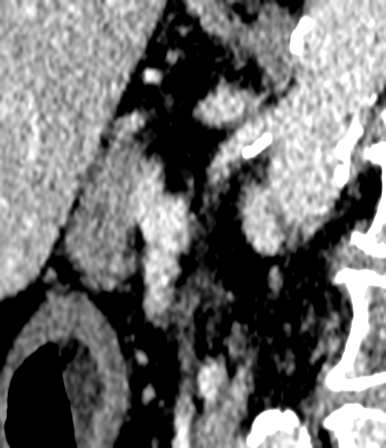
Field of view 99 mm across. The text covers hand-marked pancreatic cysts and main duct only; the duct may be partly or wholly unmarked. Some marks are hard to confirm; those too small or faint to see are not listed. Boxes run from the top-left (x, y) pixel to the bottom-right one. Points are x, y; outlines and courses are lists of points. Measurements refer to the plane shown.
Contrast-enhanced CT of the pancreas, sagittal reconstruction, 2 mm thick, window level 70, width 220 HU.
FINDINGS: This plane does not pass through a cyst. The main duct crosses this plane, about 2 mm in diameter. Position of the main duct: (100, 216).
Impression: Main pancreatic duct up to about 2 mm in this view.